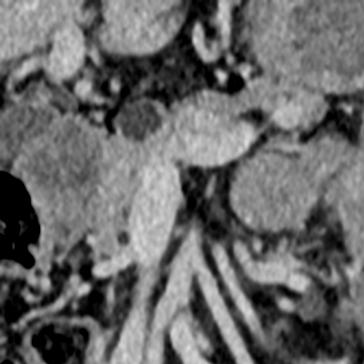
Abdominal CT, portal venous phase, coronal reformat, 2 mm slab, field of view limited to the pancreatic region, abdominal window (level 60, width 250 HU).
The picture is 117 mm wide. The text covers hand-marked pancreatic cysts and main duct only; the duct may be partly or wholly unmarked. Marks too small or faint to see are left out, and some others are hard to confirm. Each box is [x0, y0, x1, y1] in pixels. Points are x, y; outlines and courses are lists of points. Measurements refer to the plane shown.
Findings: There is a pancreatic cyst, measuring about 14 x 13 mm on this plane. It measures about 5 HU. It lies about 9 mm from the main duct. The main duct is cut in two separate segments on this plane, about 2 mm in caliber. Cyst: [119, 100, 160, 142]. First duct segment: (133, 173). Second duct segment at (286, 93).
Summary: Pancreatic cyst. Main duct up to about 2 mm wide where seen.